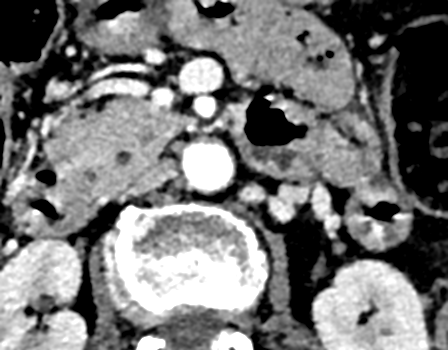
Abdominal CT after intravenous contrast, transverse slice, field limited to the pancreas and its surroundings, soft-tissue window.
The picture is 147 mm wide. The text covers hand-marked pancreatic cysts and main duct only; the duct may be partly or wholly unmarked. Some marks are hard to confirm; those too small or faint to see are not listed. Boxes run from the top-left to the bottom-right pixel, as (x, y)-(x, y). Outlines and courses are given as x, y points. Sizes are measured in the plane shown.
There is a pancreatic cyst, measuring about 4 mm on this slice. The distance from it to the main pancreatic duct is about 6 mm. The main pancreatic duct is cut across, about 4 mm wide. Cyst: (148, 136). Main duct: (123, 157).